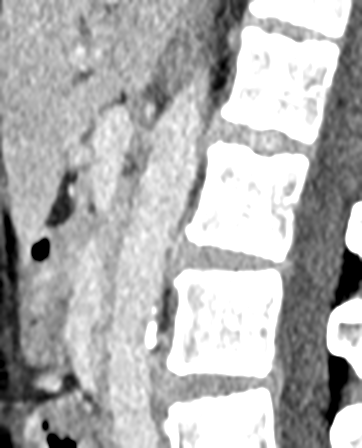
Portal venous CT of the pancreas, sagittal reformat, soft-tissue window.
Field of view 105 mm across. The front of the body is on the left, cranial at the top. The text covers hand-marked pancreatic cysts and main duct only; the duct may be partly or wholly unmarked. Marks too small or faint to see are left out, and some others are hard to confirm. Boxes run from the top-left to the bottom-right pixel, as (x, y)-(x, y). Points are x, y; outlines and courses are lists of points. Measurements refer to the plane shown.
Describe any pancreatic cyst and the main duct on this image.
A cystic lesion is seen in the pancreas; it measures about 5 mm here. The distance from it to the main pancreatic duct is about 12 mm. The main pancreatic duct is cut across, about 3 mm wide. Cyst at (131, 168). Main duct: (91, 206).